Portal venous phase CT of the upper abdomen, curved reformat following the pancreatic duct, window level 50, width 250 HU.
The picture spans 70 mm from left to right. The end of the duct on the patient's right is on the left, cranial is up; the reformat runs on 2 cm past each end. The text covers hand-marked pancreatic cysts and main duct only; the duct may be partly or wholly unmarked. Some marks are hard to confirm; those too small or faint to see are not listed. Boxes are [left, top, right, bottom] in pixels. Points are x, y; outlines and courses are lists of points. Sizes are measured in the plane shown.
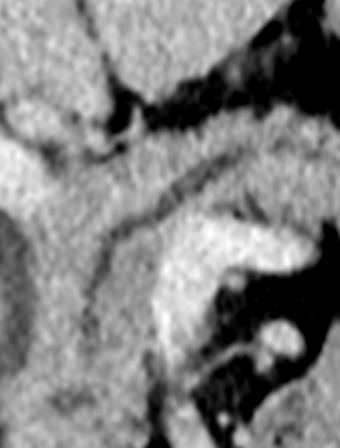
The longest visible stretch of the main duct spans about 45 mm, with one further segment on this reformat; it is 2 to 5 mm in caliber. The first duct segment runs through 96,281 110,244 148,219 179,190 215,168 249,151. The second duct segment runs through 281,148 311,155.